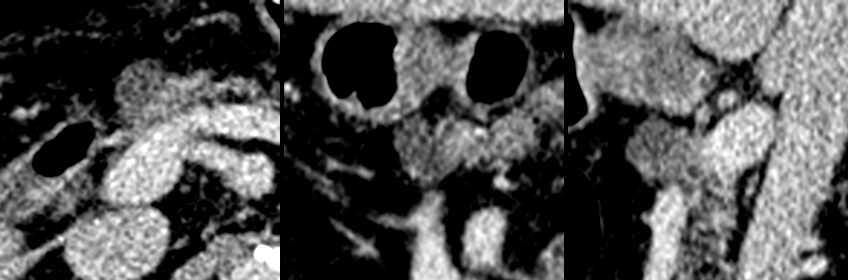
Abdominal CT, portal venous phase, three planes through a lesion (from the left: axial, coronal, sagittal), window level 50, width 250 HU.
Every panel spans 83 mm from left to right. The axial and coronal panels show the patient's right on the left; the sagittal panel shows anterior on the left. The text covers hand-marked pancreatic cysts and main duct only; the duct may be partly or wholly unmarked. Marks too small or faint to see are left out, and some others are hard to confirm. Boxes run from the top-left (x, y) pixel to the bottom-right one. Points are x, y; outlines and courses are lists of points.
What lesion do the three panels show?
Pancreatic cyst, seen in three planes. On these planes it measures about 14 mm transverse, 15 mm anteroposterior and 15 mm craniocaudal. Its volume is about 1.3 mL. It measures about 10 HU. Cyst on the axial panel at (119, 60) to (163, 106). Cyst on the coronal panel at (396, 118) to (442, 168). Position of the cyst on the sagittal panel: (626, 119) to (675, 160).